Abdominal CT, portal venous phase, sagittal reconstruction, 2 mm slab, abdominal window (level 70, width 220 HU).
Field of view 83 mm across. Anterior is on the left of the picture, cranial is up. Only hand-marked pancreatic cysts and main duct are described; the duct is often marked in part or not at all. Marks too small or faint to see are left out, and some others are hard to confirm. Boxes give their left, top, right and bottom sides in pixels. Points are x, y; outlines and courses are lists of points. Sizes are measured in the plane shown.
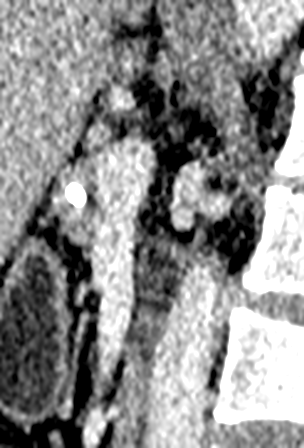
FINDINGS: There is a pancreatic cystic lesion, measuring about 8 x 5 mm on this plane. It comes within 1 mm of the main duct here. The main duct crosses this plane, about 4 mm in diameter. Cyst at left=147, top=250, right=172, bottom=271. Position of the main duct: (169, 274).
Impression: Cystic lesion in the pancreas. Main duct up to about 4 mm wide where seen.